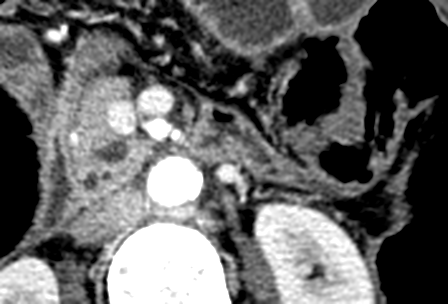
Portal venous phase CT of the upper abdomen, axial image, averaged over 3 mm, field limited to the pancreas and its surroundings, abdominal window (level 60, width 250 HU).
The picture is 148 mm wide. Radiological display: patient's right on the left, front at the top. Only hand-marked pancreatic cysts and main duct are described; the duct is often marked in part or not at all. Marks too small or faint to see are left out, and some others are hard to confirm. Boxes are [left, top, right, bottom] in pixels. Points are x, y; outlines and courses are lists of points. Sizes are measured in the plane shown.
Findings: This slice shows a cystic lesion in the pancreas, about 12 by 7 mm. Its attenuation is about 15 HU. The main pancreatic duct is cut across, about 3 mm in caliber. Cyst: [93, 141, 126, 163]. Main duct at (106, 175).
IMPRESSION: Cystic lesion in the pancreas. Main pancreatic duct up to about 3 mm in this view.